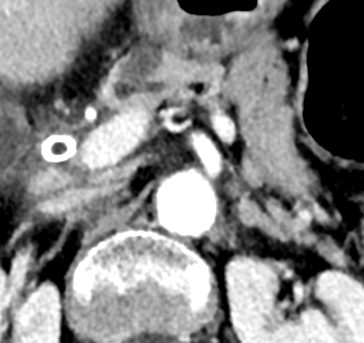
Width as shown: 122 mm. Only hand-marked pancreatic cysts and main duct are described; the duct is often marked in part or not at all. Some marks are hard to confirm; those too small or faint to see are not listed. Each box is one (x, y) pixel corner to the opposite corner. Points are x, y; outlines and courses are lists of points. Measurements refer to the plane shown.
Abdominal CT, portal venous phase, transverse slice, averaged over 3 mm, field limited to the pancreas and its surroundings, window level 50, width 250 HU.
Description: This slice shows a cystic lesion in the pancreas, about 2.0 x 1.1 cm. Its attenuation is about 30 HU. The main pancreatic duct is cut across, about 3 mm in diameter. The edge of the cyst runs through 135,45 139,45 149,50 154,50 160,61 154,70 144,78 140,90 125,98 119,98 114,94 114,84 122,78 120,66 129,57 131,48. Position of the main duct: (153, 86).
IMPRESSION: Cystic lesion in the pancreas. Main duct up to about 3 mm wide where seen.